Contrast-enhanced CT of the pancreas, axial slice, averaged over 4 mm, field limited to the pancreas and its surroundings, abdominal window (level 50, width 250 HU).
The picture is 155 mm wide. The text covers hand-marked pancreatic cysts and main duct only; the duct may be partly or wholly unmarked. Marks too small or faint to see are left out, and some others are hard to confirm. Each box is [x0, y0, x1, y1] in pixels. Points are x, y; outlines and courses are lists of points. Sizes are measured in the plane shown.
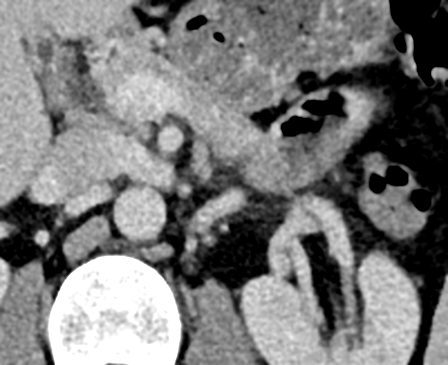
Findings: This slice does not pass through a cyst. The main duct crosses this plane, about 3 mm wide. Main duct: (156, 67).
Summary: Main duct up to about 3 mm wide where seen.